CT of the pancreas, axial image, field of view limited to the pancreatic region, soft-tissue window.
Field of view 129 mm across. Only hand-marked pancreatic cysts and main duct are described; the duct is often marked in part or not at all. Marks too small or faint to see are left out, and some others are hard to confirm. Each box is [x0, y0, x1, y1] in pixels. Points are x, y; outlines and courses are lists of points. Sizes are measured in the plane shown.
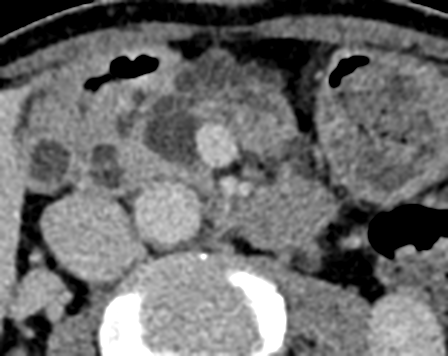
Seven cystic areas are seen in the pancreas on this slice. From left to right on the picture: The first measures about 12 by 8 mm. The second is about 8 by 5 mm. The third measures about 4 mm. The fourth measures about 3.6 x 1.8 cm. The fifth measures about 4 mm. The sixth is about 12 by 8 mm. The seventh is about 7 mm. The first, second, fourth, fifth and sixth belong to a single lesion that the plane cuts more than once. The seventh measures about 10 HU. Outline of the first area: 103,146 112,151 113,155 109,163 111,166 118,168 121,173 118,182 111,187 98,181 92,173 93,154 97,148. The edge of the second area runs through 131,111 137,112 141,117 136,120 124,134 120,134 116,121 119,117. Position of the third area: (139, 97). Outline of the fourth area: 220,54 236,62 242,81 196,87 190,96 206,94 194,104 188,103 188,95 182,99 181,110 199,122 193,135 196,164 186,167 156,154 144,141 144,128 154,114 156,100 176,94 174,80 179,73 193,70 201,60. Fifth area: (228, 114). Outline of the sixth area: 252,90 269,93 276,105 276,110 266,113 259,119 256,118 254,112 247,109 240,100 242,93. Position of the seventh area: [291, 140, 312, 162].